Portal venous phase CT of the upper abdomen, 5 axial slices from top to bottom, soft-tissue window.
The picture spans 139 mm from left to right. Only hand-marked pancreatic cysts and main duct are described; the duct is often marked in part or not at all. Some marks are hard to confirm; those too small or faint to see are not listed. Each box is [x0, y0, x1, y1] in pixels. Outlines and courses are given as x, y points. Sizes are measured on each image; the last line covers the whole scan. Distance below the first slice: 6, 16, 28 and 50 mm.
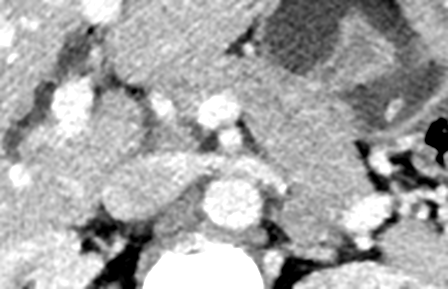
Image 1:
This slice does not pass through a cyst. The main duct crosses this plane, about 3 mm wide. Main duct: (244, 75).
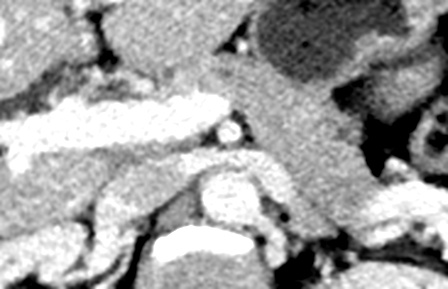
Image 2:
This slice does not pass through a cyst. The main duct crosses this plane, about 3 mm wide. Main duct: (224, 74).
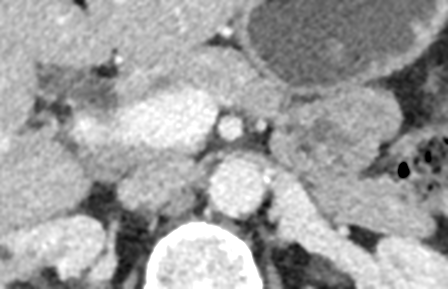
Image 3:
This slice does not pass through a cyst. The main pancreatic duct meets this plane in two places, about 3 mm in caliber. First duct segment at (143, 96). Second duct segment: (164, 80).
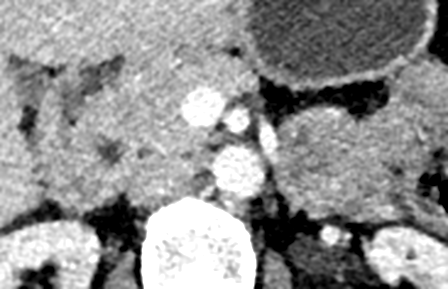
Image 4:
No pancreatic cyst is seen on this slice. The main duct crosses this plane, about 3 mm in caliber. Main duct: (141, 152).
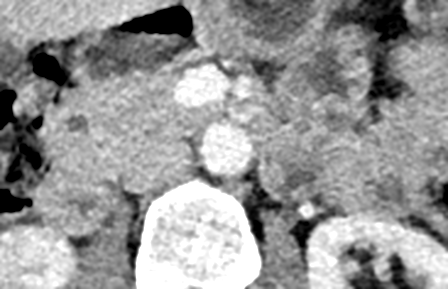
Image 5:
Pancreatic cyst, about 8 x 6 mm in this plane. Cyst at [65, 115, 87, 132].
Summary: One cyst in the pancreas, 12 mm. Main pancreatic duct up to about 3 mm.